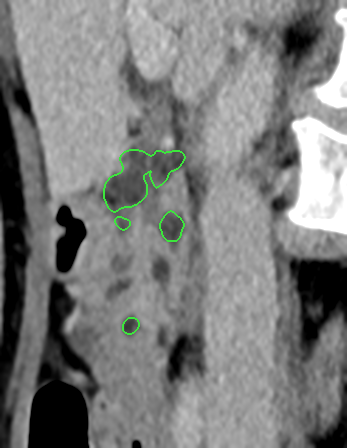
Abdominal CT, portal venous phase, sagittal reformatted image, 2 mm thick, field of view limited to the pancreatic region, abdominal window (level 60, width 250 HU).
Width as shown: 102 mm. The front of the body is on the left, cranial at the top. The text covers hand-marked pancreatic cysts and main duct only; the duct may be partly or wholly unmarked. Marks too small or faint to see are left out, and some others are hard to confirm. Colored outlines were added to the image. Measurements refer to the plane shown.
Findings: The green outlines mark pancreatic cysts. Four cystic areas are seen in the pancreas on this plane. They are listed from left to right on the picture. The first is about 4 mm. The second is about 5 mm. The third measures about 27 by 12 mm. The fourth is about 8 x 7 mm. The first, third and fourth belong to a single lesion that the plane cuts more than once.
Summary: Two pancreatic cysts in this view.